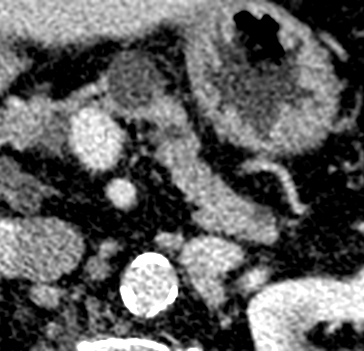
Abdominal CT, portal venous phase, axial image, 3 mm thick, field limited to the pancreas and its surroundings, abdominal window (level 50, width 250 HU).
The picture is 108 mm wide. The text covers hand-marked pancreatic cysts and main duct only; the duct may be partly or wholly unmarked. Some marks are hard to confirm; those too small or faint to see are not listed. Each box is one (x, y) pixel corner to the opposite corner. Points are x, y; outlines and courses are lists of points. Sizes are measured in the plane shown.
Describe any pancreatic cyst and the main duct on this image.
Two pancreatic cysts are seen on this slice. From left to right on the picture: The first measures about 17 x 16 mm. The second is about 6 by 5 mm. The first measures about 10 HU. Position of the first cyst: (107, 57) to (156, 110). Position of the second cyst: (162, 123) to (182, 139).